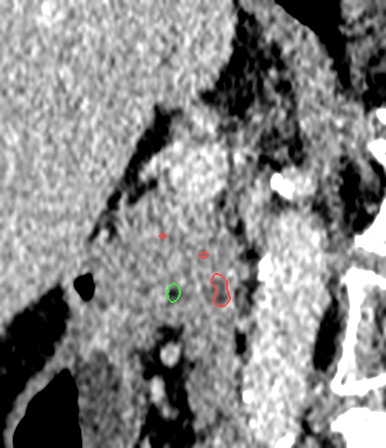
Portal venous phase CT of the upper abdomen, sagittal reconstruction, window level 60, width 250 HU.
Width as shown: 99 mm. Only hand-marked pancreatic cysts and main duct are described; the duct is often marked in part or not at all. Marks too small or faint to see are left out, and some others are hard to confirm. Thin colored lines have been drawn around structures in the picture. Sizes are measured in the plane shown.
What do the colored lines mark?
The green outline marks a pancreatic cyst. The structure outlined in red is the main pancreatic duct. This plane shows a cystic lesion in the pancreas, about 4 mm. The distance from it to the main pancreatic duct is about 9 mm. The main pancreatic duct is cut across, about 4 mm in caliber.